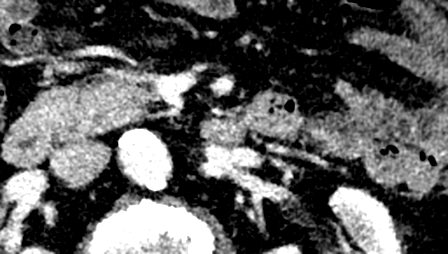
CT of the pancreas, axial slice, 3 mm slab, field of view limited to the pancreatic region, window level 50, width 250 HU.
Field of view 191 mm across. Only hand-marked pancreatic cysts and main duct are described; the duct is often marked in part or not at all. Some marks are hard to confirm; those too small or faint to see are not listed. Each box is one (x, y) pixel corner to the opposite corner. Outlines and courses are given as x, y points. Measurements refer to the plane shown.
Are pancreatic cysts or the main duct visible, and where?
The main pancreatic duct is cut across, about 4 mm wide. Position of the main duct: (96, 118).